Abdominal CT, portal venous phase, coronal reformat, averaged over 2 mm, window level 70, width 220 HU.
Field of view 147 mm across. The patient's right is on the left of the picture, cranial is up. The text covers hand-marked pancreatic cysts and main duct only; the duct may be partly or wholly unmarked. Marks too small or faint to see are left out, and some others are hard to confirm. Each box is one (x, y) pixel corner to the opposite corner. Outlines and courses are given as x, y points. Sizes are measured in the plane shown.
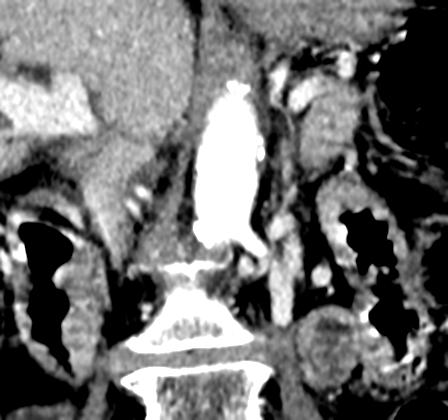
This plane does not pass through a cyst. The main duct crosses this plane, about 3 mm in caliber. Main duct at (333, 123).